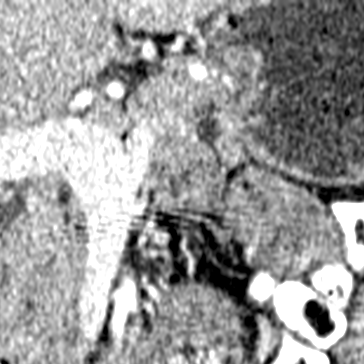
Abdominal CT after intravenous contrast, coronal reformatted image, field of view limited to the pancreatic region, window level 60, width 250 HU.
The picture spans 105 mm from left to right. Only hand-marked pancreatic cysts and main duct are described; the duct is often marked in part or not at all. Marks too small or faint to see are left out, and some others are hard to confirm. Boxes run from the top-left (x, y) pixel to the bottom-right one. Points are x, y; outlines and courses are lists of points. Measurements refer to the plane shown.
Findings: A cystic lesion is seen in the pancreas; it measures about 9 x 6 mm here. Its attenuation is about 5 HU; the surrounding tissue measures about 105 HU. It comes within 1 mm of the main duct here. The main duct is cut in two separate segments on this plane, about 4 mm wide. The edge of the cyst runs through 204,114 214,119 217,130 217,135 210,145 202,141 196,131 197,122. First duct segment: (64, 195). Second duct segment at (210, 108).
Impression: Pancreatic cystic lesion. Main duct up to about 4 mm wide where seen.